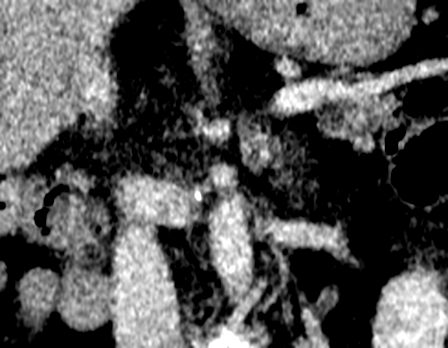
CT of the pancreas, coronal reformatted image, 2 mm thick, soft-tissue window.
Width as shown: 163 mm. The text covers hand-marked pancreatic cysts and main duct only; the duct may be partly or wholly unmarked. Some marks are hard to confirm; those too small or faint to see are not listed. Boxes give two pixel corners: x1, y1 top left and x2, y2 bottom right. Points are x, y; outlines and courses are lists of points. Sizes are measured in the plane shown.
Three cystic areas are seen in the pancreas on this plane. They are listed from left to right, the upper first where one lies above another. The first is about 1.4 x 1.0 cm. The second is about 27 x 3 mm. The third is about 12 x 9 mm. The second and third belong to a single lesion that the plane cuts more than once. Position of the first area: x1=76 y1=244 x2=107 y2=268. Second area at x1=292 y1=75 x2=364 y2=85. Third area at x1=316 y1=100 x2=344 y2=123.